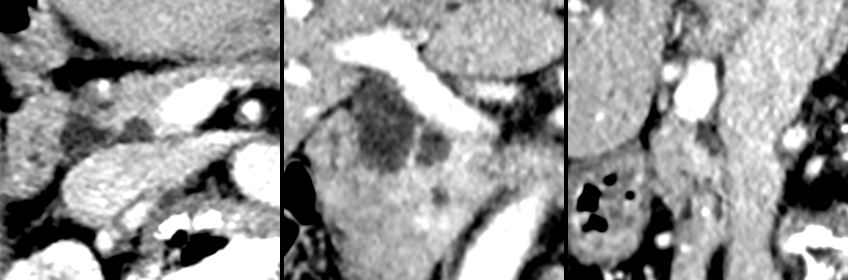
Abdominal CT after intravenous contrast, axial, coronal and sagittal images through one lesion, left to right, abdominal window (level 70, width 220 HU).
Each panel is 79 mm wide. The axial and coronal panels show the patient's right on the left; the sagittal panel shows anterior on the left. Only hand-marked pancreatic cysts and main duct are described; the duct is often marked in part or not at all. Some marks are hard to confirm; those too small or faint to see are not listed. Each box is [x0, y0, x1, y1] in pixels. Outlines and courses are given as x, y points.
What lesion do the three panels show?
Pancreatic cyst, seen in three planes. On these planes it measures about 9 mm transverse, 7 mm anteroposterior and 9 mm craniocaudal. Its attenuation is about 30 HU; the surrounding tissue measures about 125 HU. Cyst on the axial panel at [120, 119, 151, 141]. Cyst on the coronal panel at [419, 129, 448, 159]. Cyst on the sagittal panel at [697, 119, 721, 151].